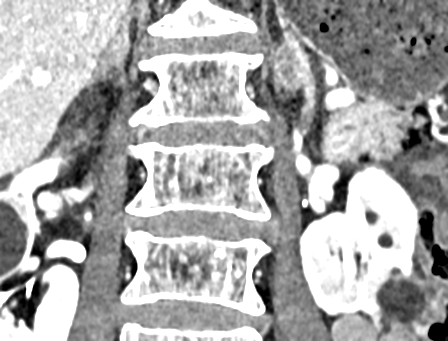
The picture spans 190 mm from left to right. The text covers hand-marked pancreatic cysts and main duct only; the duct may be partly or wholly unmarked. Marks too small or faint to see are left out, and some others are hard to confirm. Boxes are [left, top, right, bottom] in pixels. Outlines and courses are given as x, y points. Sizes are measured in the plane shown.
Abdominal CT after intravenous contrast, coronal reformat, field limited to the pancreas and its surroundings, soft-tissue window.
{"cysts": "No pancreatic cyst is seen on this plane.", "main duct": "The main pancreatic duct is cut across, about 2 mm wide.", "position": "Position of the main duct: (349, 128).", "impression": "Main duct up to about 2 mm wide where seen."}